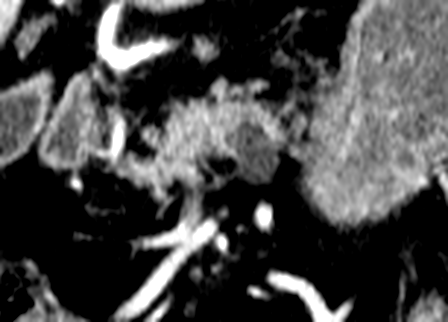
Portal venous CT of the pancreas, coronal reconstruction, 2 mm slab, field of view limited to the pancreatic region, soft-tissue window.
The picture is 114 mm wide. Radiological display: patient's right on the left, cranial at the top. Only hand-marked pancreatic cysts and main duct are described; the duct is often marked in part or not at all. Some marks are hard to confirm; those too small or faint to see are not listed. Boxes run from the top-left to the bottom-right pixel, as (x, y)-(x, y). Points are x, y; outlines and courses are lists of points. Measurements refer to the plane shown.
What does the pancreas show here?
There is a pancreatic cystic lesion, measuring about 18 x 12 mm on this plane. Its attenuation is about 15 HU. Position of the cyst: (227, 115)-(278, 183).